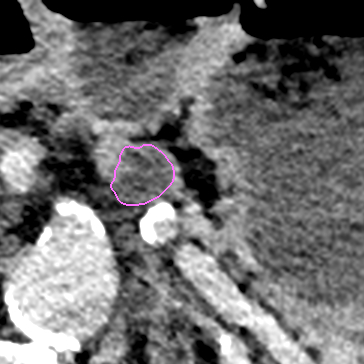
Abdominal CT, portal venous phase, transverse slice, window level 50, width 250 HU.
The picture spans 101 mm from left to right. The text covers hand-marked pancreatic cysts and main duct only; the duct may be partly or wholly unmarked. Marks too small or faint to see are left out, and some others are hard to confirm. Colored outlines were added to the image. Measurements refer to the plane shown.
The pink outline marks a pancreatic cyst. There is a pancreatic cystic lesion, measuring about 18 by 16 mm on this slice. Its attenuation is about 20 HU.